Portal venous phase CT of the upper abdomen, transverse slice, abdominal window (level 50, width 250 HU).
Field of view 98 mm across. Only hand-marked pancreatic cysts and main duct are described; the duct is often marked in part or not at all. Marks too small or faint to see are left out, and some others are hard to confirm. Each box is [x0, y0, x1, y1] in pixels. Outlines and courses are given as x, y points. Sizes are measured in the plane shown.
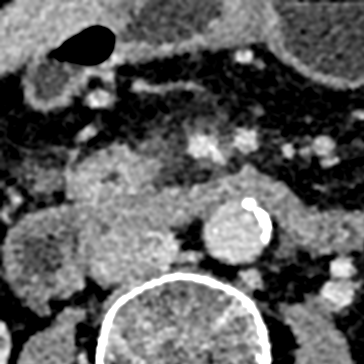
- Cysts: Pancreatic cyst, about 4 mm in this plane.
- Position: Position of the cyst: (111, 177).
- Impression: Pancreatic cyst.